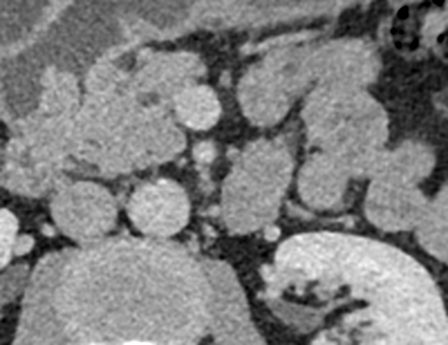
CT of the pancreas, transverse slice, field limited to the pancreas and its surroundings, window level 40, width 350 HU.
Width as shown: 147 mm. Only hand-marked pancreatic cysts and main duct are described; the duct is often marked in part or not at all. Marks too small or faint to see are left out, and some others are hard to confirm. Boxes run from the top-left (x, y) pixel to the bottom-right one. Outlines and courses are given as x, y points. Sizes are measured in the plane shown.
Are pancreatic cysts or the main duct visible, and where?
A cystic lesion is seen in the pancreas; it measures about 7 x 5 mm here. The main duct crosses this plane, about 4 mm in diameter. Cyst at (76, 161) to (97, 176). Position of the main duct: (151, 98).